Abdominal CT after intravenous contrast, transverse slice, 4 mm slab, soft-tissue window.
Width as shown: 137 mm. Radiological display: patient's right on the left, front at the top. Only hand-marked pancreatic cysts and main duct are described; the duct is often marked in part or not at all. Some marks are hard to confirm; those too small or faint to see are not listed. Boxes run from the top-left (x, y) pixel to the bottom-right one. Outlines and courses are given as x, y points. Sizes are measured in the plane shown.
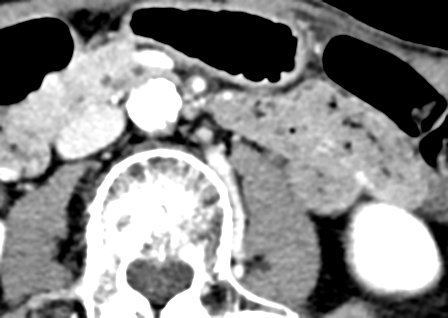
A single pancreatic lesion appears as two separate cystic areas that join on other planes. They are listed from left to right on the picture. The first is about 4 mm. The second measures about 4 mm. The main duct crosses this plane, about 3 mm in diameter. Position of the first part: (120, 84). Second part: (138, 70). Main duct at (105, 81).